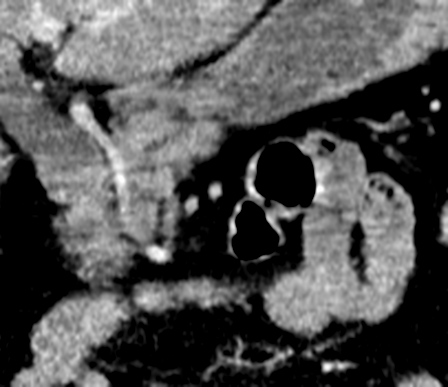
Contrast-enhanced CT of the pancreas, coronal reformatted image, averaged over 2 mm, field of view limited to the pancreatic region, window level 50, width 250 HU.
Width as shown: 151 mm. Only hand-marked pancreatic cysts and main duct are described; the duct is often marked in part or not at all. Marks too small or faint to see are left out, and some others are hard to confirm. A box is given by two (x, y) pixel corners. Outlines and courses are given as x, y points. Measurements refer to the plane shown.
This plane shows two cystic lesions in the pancreas. From left to right on the picture: The first measures about 8 x 4 mm. The second measures about 6 by 5 mm. First cyst at (145, 138)-(164, 152). Position of the second cyst: (173, 106)-(188, 121).